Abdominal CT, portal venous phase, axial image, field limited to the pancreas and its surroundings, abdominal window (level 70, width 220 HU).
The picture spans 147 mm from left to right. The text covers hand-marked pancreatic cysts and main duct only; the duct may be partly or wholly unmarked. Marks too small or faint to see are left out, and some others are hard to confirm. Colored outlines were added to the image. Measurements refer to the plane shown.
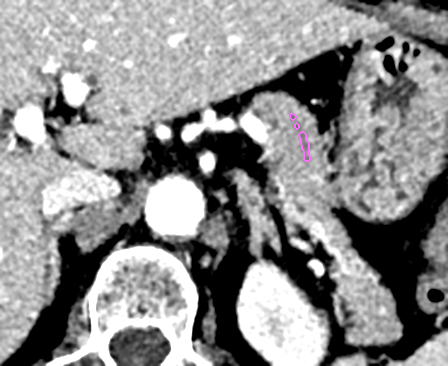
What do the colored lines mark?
The pink outline marks the main pancreatic duct. This slice does not pass through a cyst. A 9 mm stretch of the main pancreatic duct lies in the plane, about 2 mm wide.